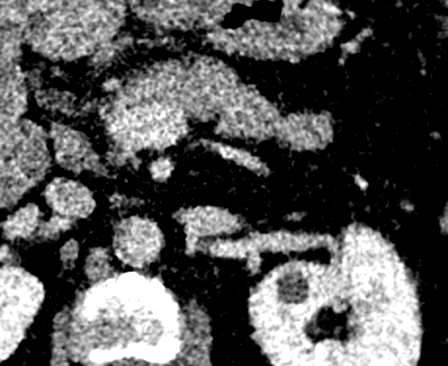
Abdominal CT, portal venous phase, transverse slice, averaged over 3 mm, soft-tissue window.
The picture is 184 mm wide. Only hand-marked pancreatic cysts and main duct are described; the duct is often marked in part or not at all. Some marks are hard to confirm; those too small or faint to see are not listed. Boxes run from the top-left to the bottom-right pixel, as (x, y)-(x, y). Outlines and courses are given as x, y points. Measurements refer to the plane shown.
Description: There is a pancreatic cystic lesion, measuring about 6 x 4 mm on this slice. Position of the cyst: (182, 59)-(194, 68).
IMPRESSION: Pancreatic cystic lesion.